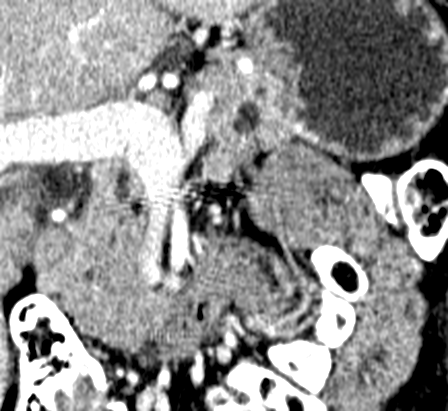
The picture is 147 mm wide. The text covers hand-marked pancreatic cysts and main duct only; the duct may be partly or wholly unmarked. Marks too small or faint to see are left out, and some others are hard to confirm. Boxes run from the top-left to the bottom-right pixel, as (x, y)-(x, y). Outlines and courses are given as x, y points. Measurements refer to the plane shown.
Abdominal CT, portal venous phase, coronal reconstruction, 2 mm thick, field of view limited to the pancreatic region, soft-tissue window.
There are two pancreatic cysts in view. From left to right on the picture: The first measures about 5 mm. The second is about 10 by 7 mm. The second measures about 20 HU. The main duct is cut in two separate segments on this plane, about 4 mm in diameter. First cyst: (131, 200)-(142, 214). Second cyst at (234, 105)-(257, 134). First duct segment: (120, 184). Position of the second duct segment: (260, 92).